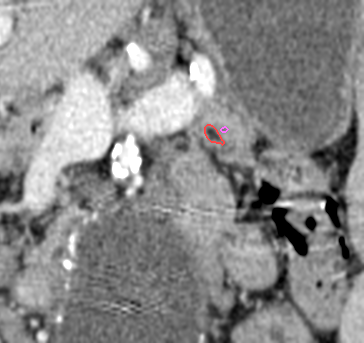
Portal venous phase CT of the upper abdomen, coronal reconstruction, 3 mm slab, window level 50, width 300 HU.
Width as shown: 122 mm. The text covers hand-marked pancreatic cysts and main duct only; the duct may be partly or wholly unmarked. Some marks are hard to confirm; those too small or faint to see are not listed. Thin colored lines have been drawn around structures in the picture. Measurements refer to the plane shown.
{"outlines": "The red outline marks a pancreatic cyst.", "cysts": "A cystic lesion is seen in the pancreas; it measures about 8 by 3 mm here.", "impression": "Pancreatic cystic lesion."}